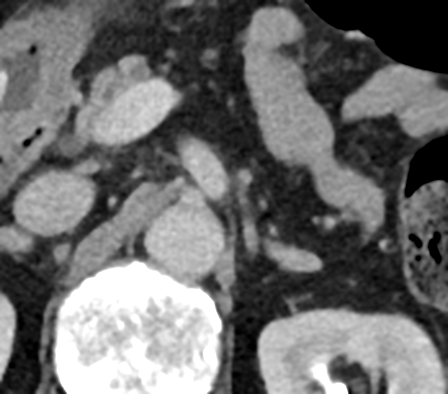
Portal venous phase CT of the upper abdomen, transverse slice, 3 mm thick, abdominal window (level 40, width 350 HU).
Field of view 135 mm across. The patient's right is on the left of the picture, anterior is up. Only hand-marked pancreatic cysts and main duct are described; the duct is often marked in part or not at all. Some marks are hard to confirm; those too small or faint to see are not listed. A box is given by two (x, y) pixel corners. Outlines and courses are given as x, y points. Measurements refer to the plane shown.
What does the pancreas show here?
The main duct crosses this plane, about 3 mm wide. Main duct at (110, 89).